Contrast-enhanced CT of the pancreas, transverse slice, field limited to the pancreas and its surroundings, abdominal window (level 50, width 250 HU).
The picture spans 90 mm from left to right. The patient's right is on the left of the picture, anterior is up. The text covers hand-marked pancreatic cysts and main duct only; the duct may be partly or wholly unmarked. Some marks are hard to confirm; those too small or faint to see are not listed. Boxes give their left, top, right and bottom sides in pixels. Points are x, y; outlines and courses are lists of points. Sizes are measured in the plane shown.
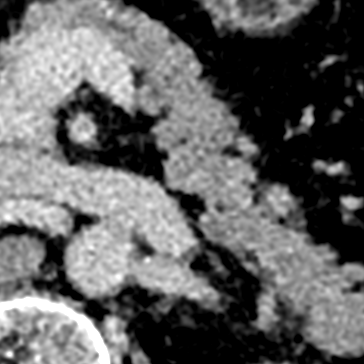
A cystic lesion is seen in the pancreas; it measures about 3 mm here. The main pancreatic duct runs in this plane for about 11 mm, about 2 mm in caliber. Cyst at (219, 207). The main duct runs through (102, 23) (131, 34).